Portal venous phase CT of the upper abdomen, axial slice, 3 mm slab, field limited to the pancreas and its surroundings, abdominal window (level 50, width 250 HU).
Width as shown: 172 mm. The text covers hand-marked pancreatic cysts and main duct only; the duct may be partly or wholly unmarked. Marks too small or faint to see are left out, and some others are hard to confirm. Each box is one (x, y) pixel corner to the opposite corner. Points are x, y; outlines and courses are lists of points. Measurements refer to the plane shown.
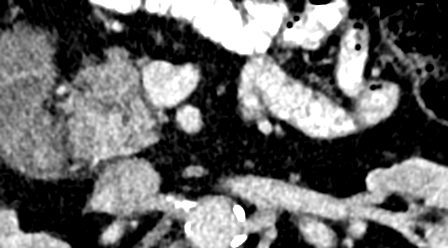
There is a pancreatic cystic lesion, measuring about 8 by 5 mm on this slice. The main pancreatic duct is cut across, about 3 mm in diameter. The edge of the cyst runs through 103,100 115,101 118,103 119,107 105,113 101,110 99,105 99,102. Main duct: (126, 118).